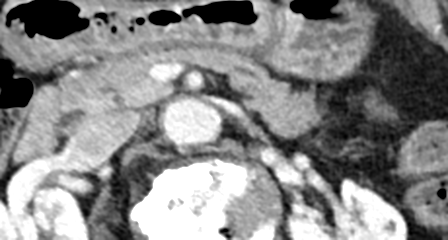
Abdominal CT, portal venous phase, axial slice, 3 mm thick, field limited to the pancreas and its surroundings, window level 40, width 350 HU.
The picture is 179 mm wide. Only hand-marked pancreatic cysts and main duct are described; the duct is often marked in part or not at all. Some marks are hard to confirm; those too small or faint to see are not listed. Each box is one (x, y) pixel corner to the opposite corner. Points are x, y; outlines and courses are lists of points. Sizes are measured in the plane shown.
Findings: No pancreatic cyst is seen on this slice. The main pancreatic duct runs in this plane for about 11 mm, about 3 mm in diameter. Course of the main duct: 234,67 252,74.
Summary: Main pancreatic duct up to about 3 mm in this view.